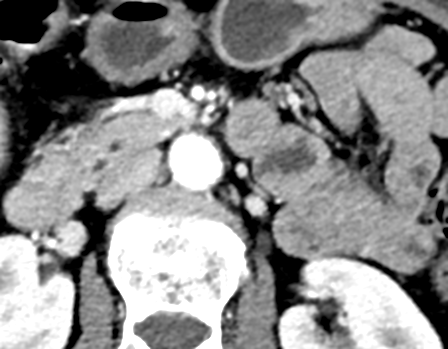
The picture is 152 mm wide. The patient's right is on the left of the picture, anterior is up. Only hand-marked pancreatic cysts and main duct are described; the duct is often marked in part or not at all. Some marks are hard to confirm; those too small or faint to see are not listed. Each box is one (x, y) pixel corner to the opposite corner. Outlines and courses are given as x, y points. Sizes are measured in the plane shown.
Abdominal CT, portal venous phase, axial image, 3 mm thick, soft-tissue window.
- Cysts: No pancreatic cyst is seen on this slice.
- Main duct: The main pancreatic duct is cut across, about 4 mm in caliber.
- Position: Main duct at (115, 145).
- Impression: Main pancreatic duct up to about 4 mm in this view.